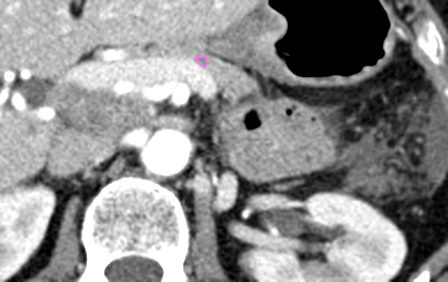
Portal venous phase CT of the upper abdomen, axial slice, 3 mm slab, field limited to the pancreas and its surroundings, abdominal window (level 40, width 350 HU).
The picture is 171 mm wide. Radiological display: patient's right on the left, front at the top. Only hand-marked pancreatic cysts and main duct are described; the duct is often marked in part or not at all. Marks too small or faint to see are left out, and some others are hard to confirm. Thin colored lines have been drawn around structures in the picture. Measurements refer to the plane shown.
FINDINGS: The structure outlined in pink is the main pancreatic duct. No pancreatic cyst is seen on this slice. The main duct crosses this plane, about 2 mm in diameter.
Conclusion: Main duct up to about 2 mm wide where seen.